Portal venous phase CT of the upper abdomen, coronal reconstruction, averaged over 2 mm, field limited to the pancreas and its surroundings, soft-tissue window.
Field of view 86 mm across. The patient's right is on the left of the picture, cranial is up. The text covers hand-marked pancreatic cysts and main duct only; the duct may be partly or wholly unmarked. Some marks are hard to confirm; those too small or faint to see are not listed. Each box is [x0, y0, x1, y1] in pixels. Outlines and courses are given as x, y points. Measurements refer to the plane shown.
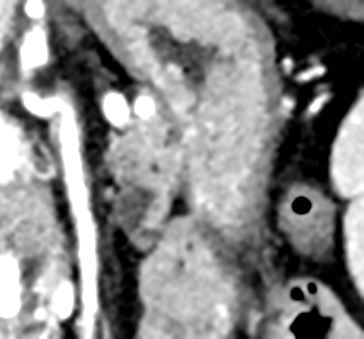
A cyst is seen in the pancreas; it measures about 10 by 8 mm here. Its attenuation is about 15 HU. The distance from it to the main pancreatic duct is about 4 mm. The main pancreatic duct is cut across, about 2 mm in caliber. Cyst at [114, 186, 154, 227]. Main duct: (155, 168).